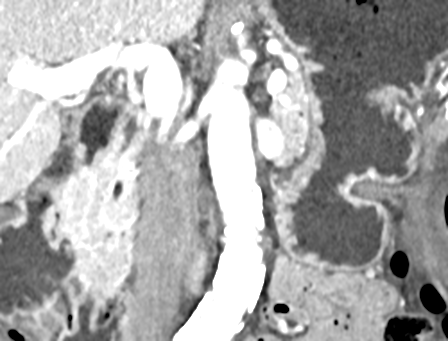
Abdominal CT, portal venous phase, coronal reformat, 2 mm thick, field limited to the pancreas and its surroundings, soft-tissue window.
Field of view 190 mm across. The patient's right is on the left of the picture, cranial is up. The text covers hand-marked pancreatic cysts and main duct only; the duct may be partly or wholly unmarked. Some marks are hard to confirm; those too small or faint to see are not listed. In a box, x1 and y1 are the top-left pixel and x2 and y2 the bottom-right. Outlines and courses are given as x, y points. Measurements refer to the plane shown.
- Main duct: The main pancreatic duct meets this plane in two places, about 3 mm in diameter.
- Position: First duct segment at (117, 191). Second duct segment at (301, 114).
- Impression: Main pancreatic duct up to about 3 mm in this view.